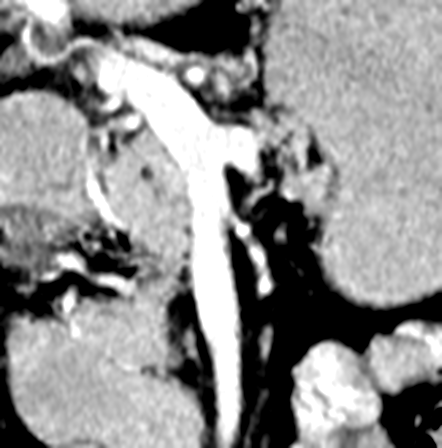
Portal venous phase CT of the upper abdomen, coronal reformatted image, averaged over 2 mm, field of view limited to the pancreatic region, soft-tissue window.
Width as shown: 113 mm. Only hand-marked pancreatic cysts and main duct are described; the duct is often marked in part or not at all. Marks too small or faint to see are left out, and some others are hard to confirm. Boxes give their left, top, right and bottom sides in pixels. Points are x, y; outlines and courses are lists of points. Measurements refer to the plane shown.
This plane does not pass through a cyst. The main duct is cut in two separate segments on this plane, about 3 mm in caliber. First duct segment at (146, 174). Second duct segment: (292, 161).